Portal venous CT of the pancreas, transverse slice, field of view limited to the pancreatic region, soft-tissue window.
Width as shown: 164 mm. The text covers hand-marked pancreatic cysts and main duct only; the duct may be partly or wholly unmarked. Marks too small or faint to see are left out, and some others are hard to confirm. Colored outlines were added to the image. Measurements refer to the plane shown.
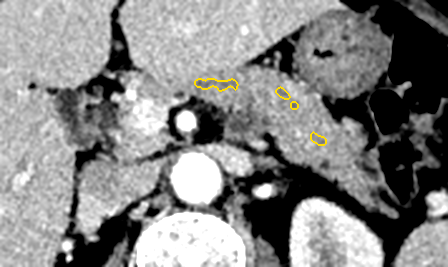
On this image: The structure outlined in yellow is the main pancreatic duct. No pancreatic cyst is seen on this slice. The main duct is cut in four separate segments on this slice, about 3 mm wide.
Impression: Main pancreatic duct up to about 3 mm in this view.